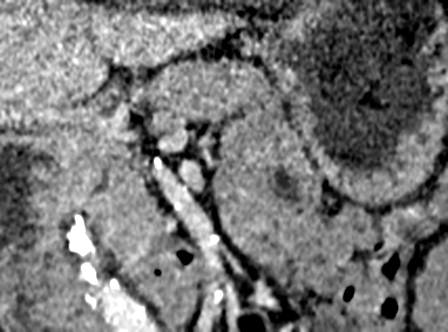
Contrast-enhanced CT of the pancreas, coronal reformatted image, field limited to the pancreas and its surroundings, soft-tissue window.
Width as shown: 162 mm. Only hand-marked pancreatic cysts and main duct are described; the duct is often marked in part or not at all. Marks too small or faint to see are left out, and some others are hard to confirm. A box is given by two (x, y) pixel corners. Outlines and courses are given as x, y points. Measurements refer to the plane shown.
No pancreatic cyst is seen on this plane. The main pancreatic duct meets this plane in two places, about 4 mm in caliber. First duct segment: (103, 184). Second duct segment at (228, 82).